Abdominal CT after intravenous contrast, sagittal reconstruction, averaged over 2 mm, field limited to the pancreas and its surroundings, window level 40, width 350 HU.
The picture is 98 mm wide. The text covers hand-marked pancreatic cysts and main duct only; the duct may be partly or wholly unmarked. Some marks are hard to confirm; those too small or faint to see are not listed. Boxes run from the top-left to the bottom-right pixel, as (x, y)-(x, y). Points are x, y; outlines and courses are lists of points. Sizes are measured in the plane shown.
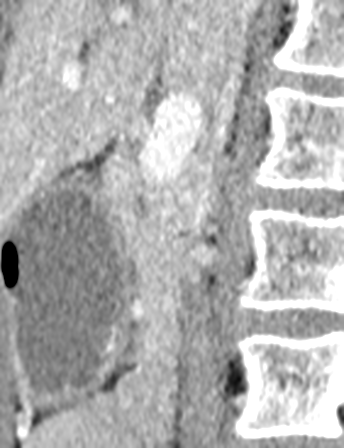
Findings: The main pancreatic duct is cut across, about 2 mm in diameter. Main duct at (144, 209).
IMPRESSION: Main duct up to about 2 mm wide where seen.